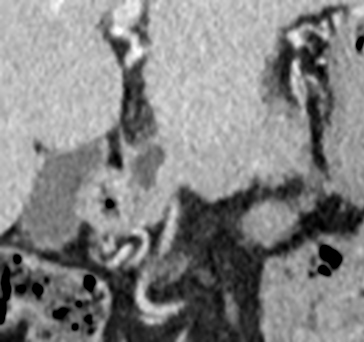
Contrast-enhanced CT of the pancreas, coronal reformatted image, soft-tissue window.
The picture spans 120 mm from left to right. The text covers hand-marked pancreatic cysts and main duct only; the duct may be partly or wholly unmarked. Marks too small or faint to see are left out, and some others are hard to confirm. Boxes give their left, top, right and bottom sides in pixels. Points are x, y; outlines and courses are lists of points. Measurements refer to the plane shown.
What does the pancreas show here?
Pancreatic cyst, about 16 x 10 mm in this plane. Its attenuation is about 15 HU. Cyst: left=131, top=142, right=164, bottom=189.